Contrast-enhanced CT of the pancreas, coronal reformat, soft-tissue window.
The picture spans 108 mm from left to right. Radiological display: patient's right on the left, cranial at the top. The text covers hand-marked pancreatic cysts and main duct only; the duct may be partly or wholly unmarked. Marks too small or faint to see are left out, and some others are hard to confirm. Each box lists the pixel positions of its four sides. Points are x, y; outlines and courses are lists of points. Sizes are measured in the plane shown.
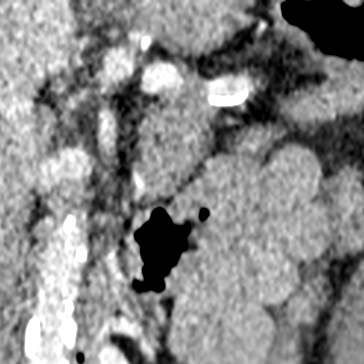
- Cysts: A cystic lesion is seen in the pancreas; it measures about 4 mm here.
- Position: Cyst: (157, 139).
- Impression: Pancreatic cystic lesion, up to 4 mm.